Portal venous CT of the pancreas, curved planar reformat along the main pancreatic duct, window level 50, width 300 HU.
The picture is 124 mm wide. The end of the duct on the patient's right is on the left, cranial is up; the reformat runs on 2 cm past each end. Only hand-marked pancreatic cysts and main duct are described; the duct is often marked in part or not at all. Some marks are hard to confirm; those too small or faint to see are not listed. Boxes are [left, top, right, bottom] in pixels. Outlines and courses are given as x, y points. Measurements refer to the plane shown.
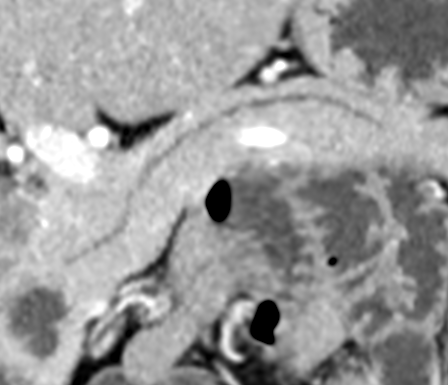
- Cysts: This reformat shows a cystic lesion in the pancreas, about 2.0 x 1.7 cm. On the reformat it is in the left third, caudal to the duct.
- Measurements: It measures about 20 HU, against about 125 HU in the tissue around it.
- Main duct: The longest visible stretch of the main duct spans about 75 mm, with two further segments on this reformat; it is about 3 mm wide.
- Position: The edge of the cyst runs through 35,288 57,291 67,309 66,313 56,324 56,347 51,354 44,358 36,356 29,348 26,339 17,336 10,330 7,319 8,308 22,295. Course of the first duct segment: 71,259 96,243 121,224 131,193. The second duct segment runs through 141,183 176,144 220,115 267,102 319,97 367,116. Third duct segment: (379, 127).
- Impression: Pancreatic cystic lesion. Main duct up to about 3 mm wide where seen.